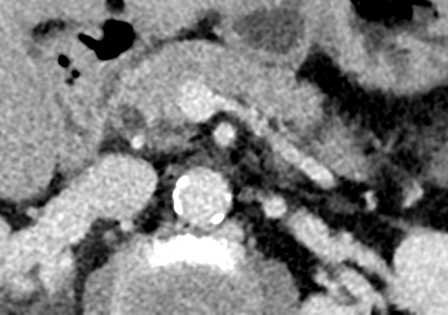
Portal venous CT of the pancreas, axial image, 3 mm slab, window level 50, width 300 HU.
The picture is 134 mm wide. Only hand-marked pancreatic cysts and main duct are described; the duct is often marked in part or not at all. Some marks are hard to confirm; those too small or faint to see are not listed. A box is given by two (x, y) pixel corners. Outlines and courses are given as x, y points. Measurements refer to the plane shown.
FINDINGS: Pancreatic cyst, about 7 x 4 mm in this plane. The main pancreatic duct is cut across, about 2 mm in caliber. Cyst: (153, 119)-(172, 135). Position of the main duct: (192, 65).
Impression: Pancreatic cyst. Main pancreatic duct up to about 2 mm in this view.